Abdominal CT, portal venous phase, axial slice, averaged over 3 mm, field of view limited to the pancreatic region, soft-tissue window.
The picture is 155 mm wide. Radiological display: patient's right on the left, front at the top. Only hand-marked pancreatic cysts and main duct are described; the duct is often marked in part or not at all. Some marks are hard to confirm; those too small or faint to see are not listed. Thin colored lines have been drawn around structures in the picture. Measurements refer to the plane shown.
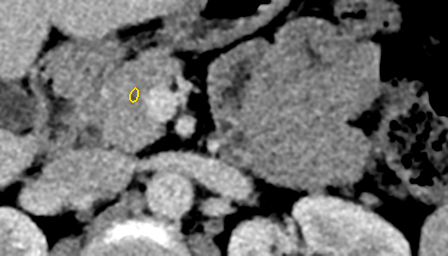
On this image: The yellow outline marks the main pancreatic duct. This slice does not pass through a cyst. The main pancreatic duct is cut across, about 2 mm wide.
IMPRESSION: Main duct up to about 2 mm wide where seen.